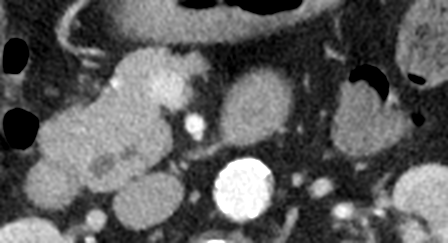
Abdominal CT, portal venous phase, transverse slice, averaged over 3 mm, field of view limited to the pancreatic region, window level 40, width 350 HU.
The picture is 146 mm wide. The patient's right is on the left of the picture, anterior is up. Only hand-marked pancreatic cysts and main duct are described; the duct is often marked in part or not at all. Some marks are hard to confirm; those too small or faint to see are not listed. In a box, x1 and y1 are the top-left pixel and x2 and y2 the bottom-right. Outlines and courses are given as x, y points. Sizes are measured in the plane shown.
{"cysts": "This slice does not pass through a cyst.", "main duct": "The main duct crosses this plane, about 4 mm wide.", "position": "Main duct: (128, 152).", "impression": "Main duct up to about 4 mm wide where seen."}